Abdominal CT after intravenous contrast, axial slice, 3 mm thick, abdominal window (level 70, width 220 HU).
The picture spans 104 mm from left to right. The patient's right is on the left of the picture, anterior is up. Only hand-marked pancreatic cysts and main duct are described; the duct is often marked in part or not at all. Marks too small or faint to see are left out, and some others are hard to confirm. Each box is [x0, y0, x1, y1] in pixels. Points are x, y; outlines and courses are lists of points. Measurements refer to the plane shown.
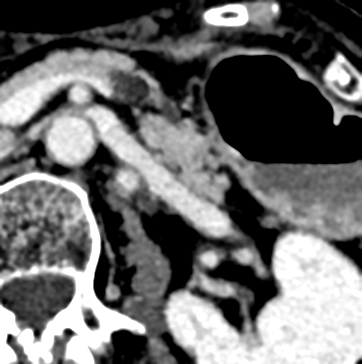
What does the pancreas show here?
A cystic lesion is seen in the pancreas; it measures about 12 x 8 mm here. It measures about 5 HU. The main duct is cut in two separate segments on this slice, about 3 mm wide. Cyst at [111, 72, 149, 103]. First duct segment at (171, 115). Second duct segment: (206, 167).